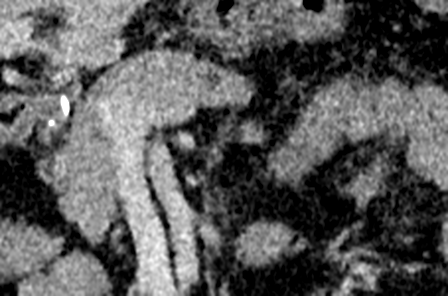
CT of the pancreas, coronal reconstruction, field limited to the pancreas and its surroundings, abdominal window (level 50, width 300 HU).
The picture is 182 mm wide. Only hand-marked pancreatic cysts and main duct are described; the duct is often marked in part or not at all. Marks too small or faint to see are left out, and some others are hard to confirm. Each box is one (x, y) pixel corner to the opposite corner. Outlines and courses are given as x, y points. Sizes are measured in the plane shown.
FINDINGS: A cyst is seen in the pancreas; it measures about 8 by 6 mm here. The edge of the cyst runs through 210,71 215,72 220,78 219,82 212,90 207,89 209,82 207,76.
Conclusion: 8 mm cyst in the pancreas.